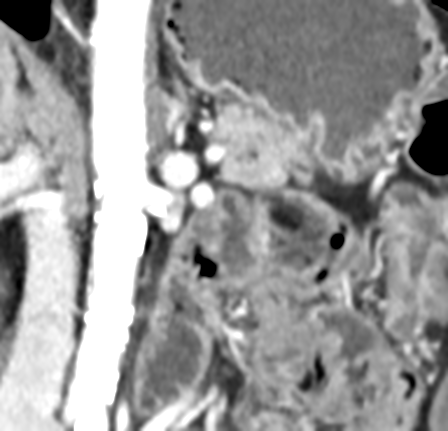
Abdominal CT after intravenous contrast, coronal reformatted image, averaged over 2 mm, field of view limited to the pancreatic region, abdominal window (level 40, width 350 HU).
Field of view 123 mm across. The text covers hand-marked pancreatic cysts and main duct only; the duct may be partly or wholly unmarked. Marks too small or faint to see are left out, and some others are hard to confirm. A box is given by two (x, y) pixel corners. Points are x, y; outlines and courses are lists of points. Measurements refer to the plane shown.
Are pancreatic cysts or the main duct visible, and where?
There is a pancreatic cyst, measuring about 6 by 4 mm on this plane. The main duct crosses this plane, about 2 mm in caliber. Cyst: (240, 146)-(258, 162). Main duct at (260, 138).